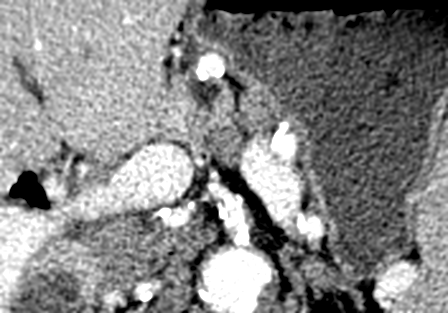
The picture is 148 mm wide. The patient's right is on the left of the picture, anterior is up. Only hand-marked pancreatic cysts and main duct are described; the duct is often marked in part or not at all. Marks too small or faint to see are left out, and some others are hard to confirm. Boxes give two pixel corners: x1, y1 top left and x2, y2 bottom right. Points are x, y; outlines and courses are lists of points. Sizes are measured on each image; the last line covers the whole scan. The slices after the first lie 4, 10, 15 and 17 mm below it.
Abdominal CT after intravenous contrast, 5 axial slices from top to bottom, soft-tissue window.
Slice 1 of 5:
A single pancreatic lesion appears as two separate cystic areas that join on other planes. From left to right on the picture: The first measures about 5 mm. The second measures about 10 x 9 mm. The second measures about 15 HU. First part at (184, 64). Outline of the second part: 193,80 215,84 218,87 218,95 209,106 199,104 192,97 190,85.
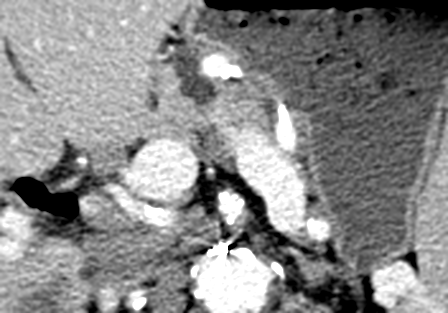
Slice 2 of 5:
There is a pancreatic cyst, measuring about 20 by 10 mm on this slice. Outline of the cyst: 183,48 195,50 197,52 197,59 199,63 198,72 211,82 217,89 214,97 205,104 202,105 196,103 187,96 183,95 180,91 181,80 175,72 174,65 176,52.
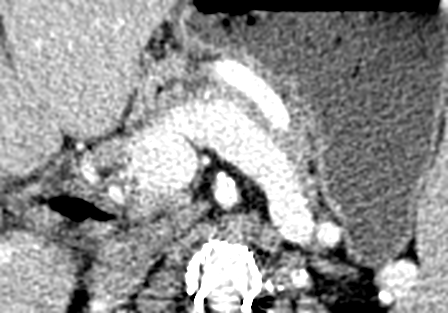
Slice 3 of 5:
This slice shows a cyst in the pancreas, about 14 x 9 mm. The edge of the cyst runs through 190,51 194,51 200,57 207,56 207,59 198,66 195,72 202,77 206,77 208,80 204,82 195,93 192,93 183,87 184,80 189,79 194,73 193,70 186,65.
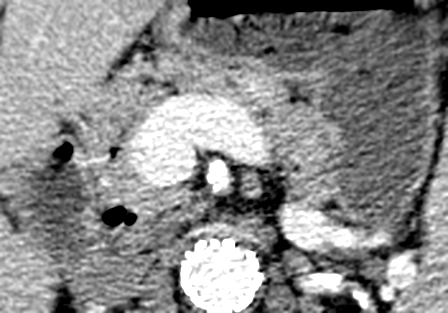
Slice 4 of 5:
Pancreatic cyst, about 5 mm in this plane. The main duct crosses this plane, about 3 mm wide. Cyst at x1=139 y1=74 x2=153 y2=85. Main duct: (232, 84).
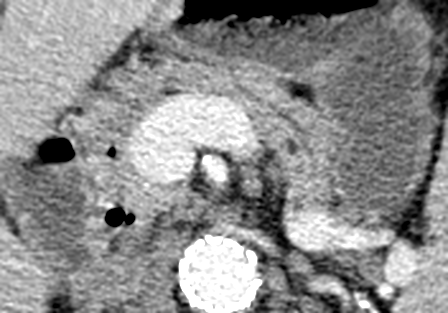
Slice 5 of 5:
This slice shows a cyst in the pancreas, about 6 x 4 mm. The main duct is cut in two separate segments on this slice, about 3 mm in diameter. Cyst: x1=286 y1=138 x2=297 y2=153. The first duct segment runs through 238,87 260,101. Course of the second duct segment: 270,105 292,122 309,151.
Summary: The largest cyst measures up to 23 mm.